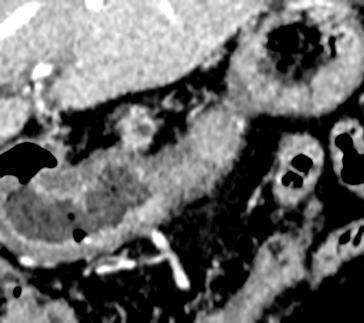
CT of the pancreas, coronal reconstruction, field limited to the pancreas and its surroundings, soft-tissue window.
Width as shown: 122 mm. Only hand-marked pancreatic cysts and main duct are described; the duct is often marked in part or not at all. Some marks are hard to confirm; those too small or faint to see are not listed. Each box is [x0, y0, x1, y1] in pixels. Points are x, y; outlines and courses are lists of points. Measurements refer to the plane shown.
On this image: Pancreatic cyst, about 5 mm in this plane. Cyst: (142, 129).
Impression: 5 mm cyst in the pancreas.